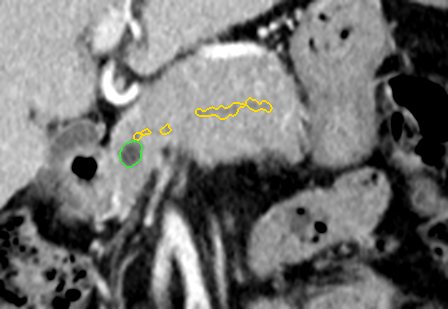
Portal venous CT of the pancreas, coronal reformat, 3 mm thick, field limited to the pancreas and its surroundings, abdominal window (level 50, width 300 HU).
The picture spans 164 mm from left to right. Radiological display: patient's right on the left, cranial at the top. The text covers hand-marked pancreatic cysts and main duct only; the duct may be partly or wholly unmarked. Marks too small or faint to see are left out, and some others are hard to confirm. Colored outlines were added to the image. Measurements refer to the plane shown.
Description: The green outline marks a pancreatic cyst. The yellow outline marks the main pancreatic duct. Pancreatic cystic lesion, about 10 x 7 mm in this plane. The main pancreatic duct meets this plane in four places, about 3 mm wide.
Summary: Pancreatic cystic lesion. Main duct up to about 3 mm wide where seen.